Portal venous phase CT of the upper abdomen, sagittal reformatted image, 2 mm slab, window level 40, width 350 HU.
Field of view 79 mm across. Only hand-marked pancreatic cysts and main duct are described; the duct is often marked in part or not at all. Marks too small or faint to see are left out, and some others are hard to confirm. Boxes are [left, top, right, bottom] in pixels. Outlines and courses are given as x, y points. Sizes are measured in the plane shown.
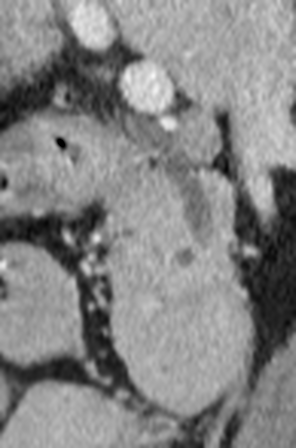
FINDINGS: The main duct crosses this plane, about 4 mm in caliber. Main duct: (185, 256).
IMPRESSION: Main pancreatic duct up to about 4 mm in this view.